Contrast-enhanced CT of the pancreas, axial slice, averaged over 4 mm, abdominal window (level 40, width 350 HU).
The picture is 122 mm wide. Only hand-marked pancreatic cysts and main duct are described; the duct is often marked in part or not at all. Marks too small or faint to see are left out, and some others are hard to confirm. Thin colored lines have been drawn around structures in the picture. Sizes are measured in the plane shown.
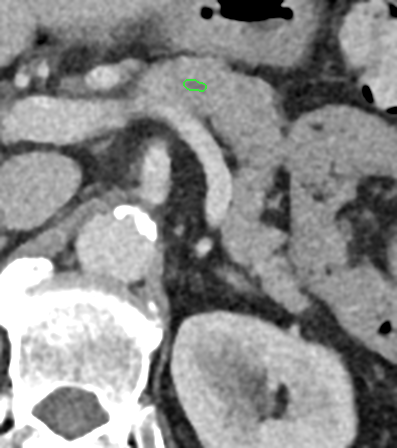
Findings: The structure outlined in green is the main pancreatic duct. This slice does not pass through a cyst. The main duct crosses this plane, about 3 mm in diameter.
Impression: Main pancreatic duct up to about 3 mm in this view.